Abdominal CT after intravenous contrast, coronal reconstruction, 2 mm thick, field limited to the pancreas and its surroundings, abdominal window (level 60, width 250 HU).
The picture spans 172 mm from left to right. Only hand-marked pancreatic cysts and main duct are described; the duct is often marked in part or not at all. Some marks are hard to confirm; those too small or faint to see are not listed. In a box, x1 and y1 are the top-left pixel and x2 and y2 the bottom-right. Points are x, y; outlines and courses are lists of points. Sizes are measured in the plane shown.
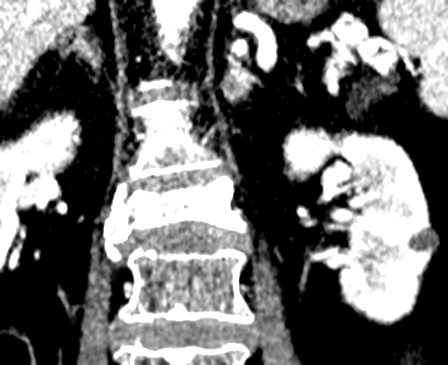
Pancreatic cystic lesion, about 1.6 x 1.1 cm in this plane. Outline of the cyst: 363,78 387,78 388,80 380,84 380,98 378,100 370,102 367,106 363,108 359,108 357,105 363,103 366,99 361,94 356,93 354,91 354,87 356,83.